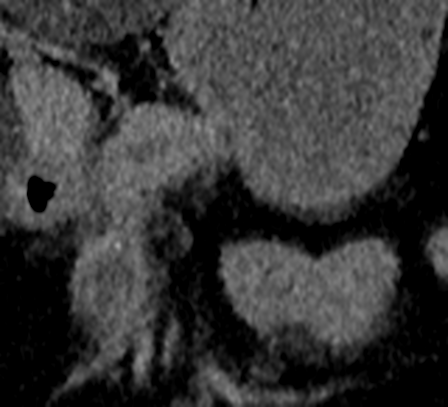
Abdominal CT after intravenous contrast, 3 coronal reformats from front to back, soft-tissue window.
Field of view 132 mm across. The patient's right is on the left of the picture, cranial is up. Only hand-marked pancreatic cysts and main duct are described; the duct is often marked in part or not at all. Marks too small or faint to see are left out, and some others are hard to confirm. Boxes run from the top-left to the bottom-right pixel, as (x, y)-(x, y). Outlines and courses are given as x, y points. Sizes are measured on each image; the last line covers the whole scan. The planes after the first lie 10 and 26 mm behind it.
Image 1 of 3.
A cyst is seen in the pancreas; it measures about 23 x 15 mm here. Its attenuation is about 0 HU. Cyst at (78, 245)-(138, 315).
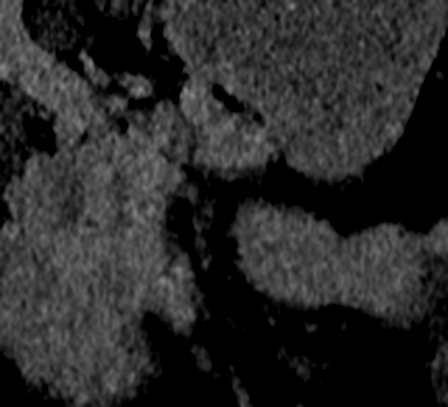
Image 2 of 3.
Pancreatic cyst, about 11 x 5 mm in this plane. Cyst at (98, 281)-(133, 297).
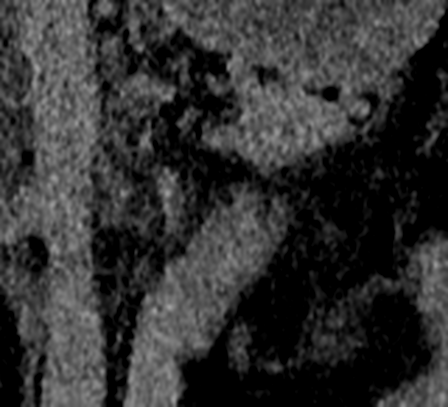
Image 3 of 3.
This plane does not pass through a cyst. The main pancreatic duct is cut across, about 2 mm in diameter. Main duct at (287, 130).
Impression: Pancreatic cyst, up to 24 mm.